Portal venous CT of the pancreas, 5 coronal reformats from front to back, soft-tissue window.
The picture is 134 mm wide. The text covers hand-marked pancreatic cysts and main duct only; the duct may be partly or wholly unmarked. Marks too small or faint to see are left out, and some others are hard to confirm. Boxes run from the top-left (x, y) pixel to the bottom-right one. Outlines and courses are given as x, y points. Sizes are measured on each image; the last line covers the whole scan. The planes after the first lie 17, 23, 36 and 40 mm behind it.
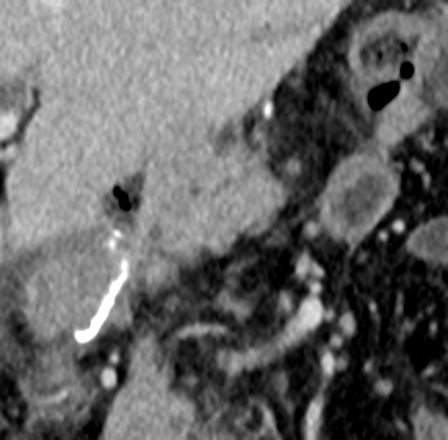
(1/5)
This plane does not pass through a cyst. The main duct can be followed for about 8 mm on this plane, about 2 mm in caliber. The main duct runs through 216,191 228,182.
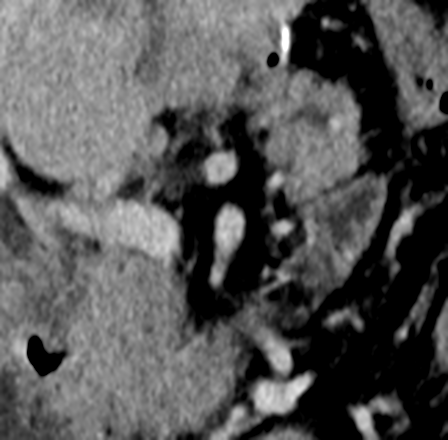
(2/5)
There is a pancreatic cyst, measuring about 13 x 8 mm on this plane. The edge of the cyst runs through 308,96 312,102 328,115 329,130 325,134 306,123 291,124 288,122 291,116 305,105.
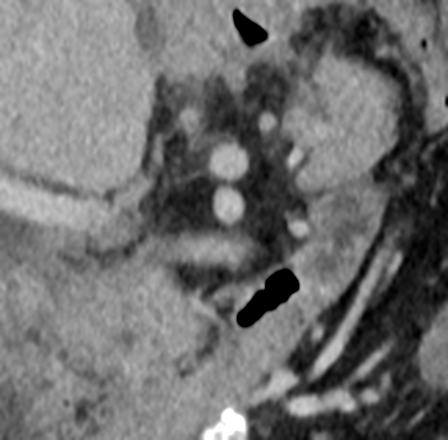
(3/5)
This plane shows a cyst in the pancreas, about 6 x 4 mm. Position of the cyst: (307, 102) to (326, 117).
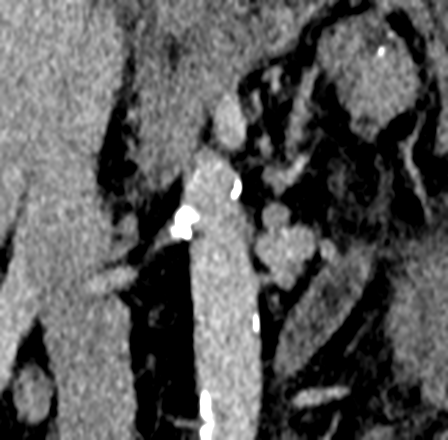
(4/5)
There is a pancreatic cyst, measuring about 10 by 6 mm on this plane. Cyst at (367, 33) to (399, 53).
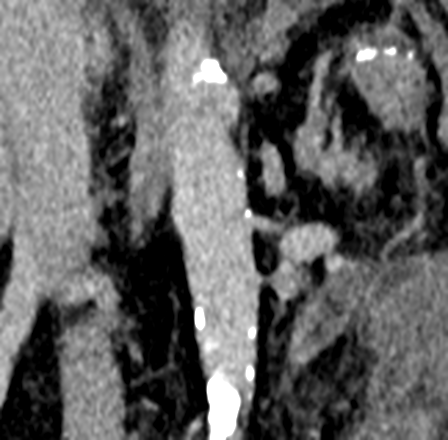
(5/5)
Pancreatic cyst, about 6 x 4 mm in this plane. Cyst at (387, 39) to (406, 53).
Conclusion: Two cystic lesions of the pancreas, the largest 20 mm. The main duct measures up to about 2 mm.